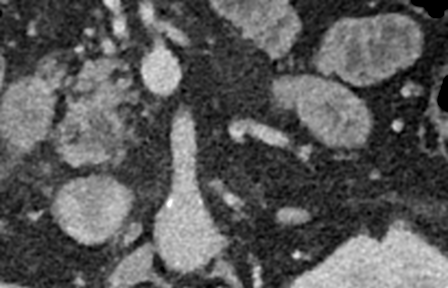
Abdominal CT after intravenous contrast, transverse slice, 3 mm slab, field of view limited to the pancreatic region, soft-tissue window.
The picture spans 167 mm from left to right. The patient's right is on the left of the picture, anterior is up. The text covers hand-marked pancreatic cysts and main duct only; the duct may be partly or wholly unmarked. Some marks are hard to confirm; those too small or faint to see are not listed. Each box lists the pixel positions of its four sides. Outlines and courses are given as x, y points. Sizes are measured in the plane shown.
A cystic lesion is seen in the pancreas; it measures about 15 x 10 mm here. Its attenuation is about 15 HU. Outline of the cyst: (96, 111) (100, 112) (112, 124) (114, 138) (111, 145) (106, 150) (101, 148) (97, 143) (92, 142) (89, 138) (90, 134) (88, 120) (90, 115).